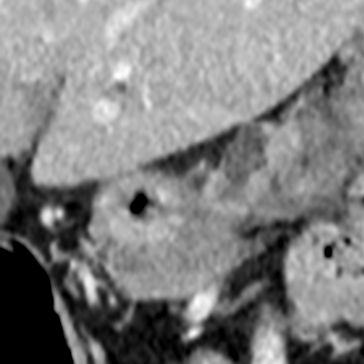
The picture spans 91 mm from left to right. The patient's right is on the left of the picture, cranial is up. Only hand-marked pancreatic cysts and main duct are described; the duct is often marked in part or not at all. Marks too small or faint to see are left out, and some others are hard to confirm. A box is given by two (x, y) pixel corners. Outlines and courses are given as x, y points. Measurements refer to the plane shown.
Portal venous CT of the pancreas, coronal reformatted image, 2 mm slab, field limited to the pancreas and its surroundings, soft-tissue window.
- Cysts: A cystic lesion is seen in the pancreas; it measures about 20 x 10 mm here.
- Measurements: It measures about 20 HU.
- Position: Cyst at (222, 126)-(268, 196).
- Impression: Cystic lesion in the pancreas.